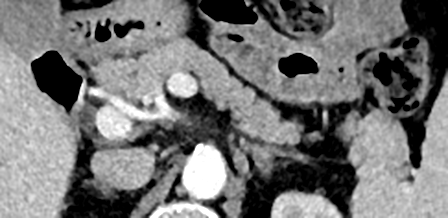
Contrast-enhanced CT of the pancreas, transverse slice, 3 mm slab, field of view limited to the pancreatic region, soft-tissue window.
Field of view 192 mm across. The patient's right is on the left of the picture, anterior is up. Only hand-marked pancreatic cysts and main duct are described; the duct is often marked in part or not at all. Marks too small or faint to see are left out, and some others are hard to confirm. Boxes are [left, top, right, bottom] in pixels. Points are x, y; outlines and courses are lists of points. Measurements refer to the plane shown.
Description: This slice does not pass through a cyst. The main duct crosses this plane, about 3 mm in caliber. Position of the main duct: (134, 73).
IMPRESSION: Main duct up to about 3 mm wide where seen.